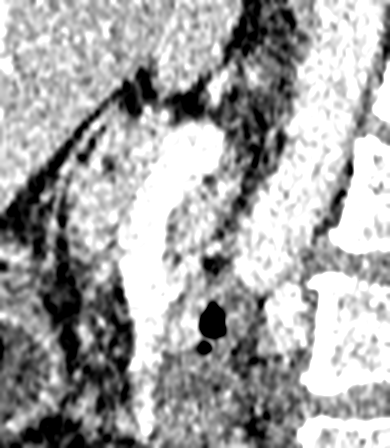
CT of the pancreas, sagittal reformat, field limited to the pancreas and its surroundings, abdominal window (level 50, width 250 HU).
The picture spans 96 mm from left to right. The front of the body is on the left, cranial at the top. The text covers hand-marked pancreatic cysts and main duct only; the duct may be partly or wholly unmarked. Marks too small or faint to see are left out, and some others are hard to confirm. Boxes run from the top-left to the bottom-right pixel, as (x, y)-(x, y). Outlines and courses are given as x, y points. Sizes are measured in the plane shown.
This plane does not pass through a cyst. The main duct crosses this plane, about 3 mm in diameter. Main duct at (109, 165).